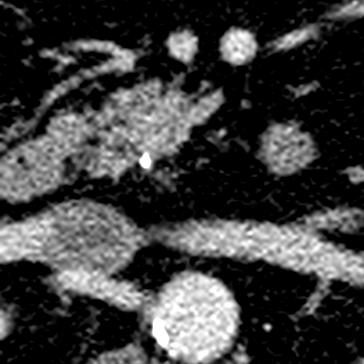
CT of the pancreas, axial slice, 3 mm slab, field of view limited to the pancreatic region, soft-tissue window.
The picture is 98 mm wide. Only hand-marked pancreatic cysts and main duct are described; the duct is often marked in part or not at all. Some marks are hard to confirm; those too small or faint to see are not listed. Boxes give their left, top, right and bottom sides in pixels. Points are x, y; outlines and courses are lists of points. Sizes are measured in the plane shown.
Description: This slice shows a cystic lesion in the pancreas, about 8 mm. The edge of the cyst runs through (166, 164) (175, 166) (179, 171) (179, 176) (174, 190) (159, 191) (151, 183) (150, 177) (154, 170).
Summary: Cystic lesion in the pancreas.